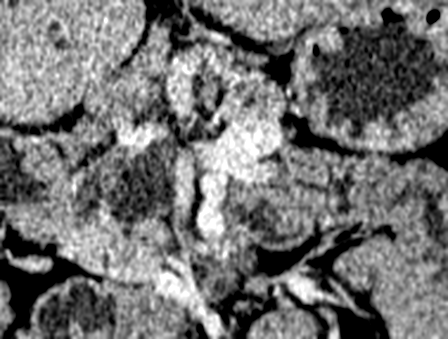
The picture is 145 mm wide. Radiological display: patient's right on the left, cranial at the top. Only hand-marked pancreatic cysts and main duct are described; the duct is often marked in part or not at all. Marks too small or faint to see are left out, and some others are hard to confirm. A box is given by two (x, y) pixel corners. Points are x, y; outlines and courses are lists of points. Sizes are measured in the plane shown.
CT of the pancreas, coronal reformatted image, window level 70, width 220 HU.
Pancreatic cyst, about 30 by 20 mm in this plane. Its attenuation is about 10 HU; the surrounding tissue measures about 90 HU. The main duct crosses this plane, about 3 mm in diameter. The edge of the cyst runs through (151, 152) (159, 152) (168, 157) (174, 158) (176, 161) (170, 174) (173, 186) (173, 198) (170, 202) (165, 203) (152, 217) (136, 222) (131, 227) (131, 233) (126, 235) (124, 233) (124, 225) (117, 223) (112, 217) (107, 204) (109, 194) (116, 184) (116, 174) (121, 168) (126, 166) (137, 155). Main duct at (249, 100).